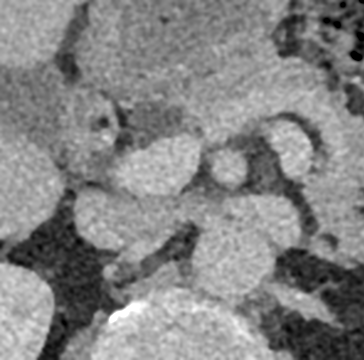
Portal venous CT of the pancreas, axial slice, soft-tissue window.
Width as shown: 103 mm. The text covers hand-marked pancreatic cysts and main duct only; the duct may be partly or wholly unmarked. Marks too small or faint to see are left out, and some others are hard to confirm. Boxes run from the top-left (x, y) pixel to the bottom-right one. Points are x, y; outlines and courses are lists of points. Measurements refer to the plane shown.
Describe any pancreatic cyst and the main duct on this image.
This slice shows a cystic lesion in the pancreas, about 15 by 12 mm. It measures about 10 HU. The edge of the cyst runs through 150,102 162,102 177,107 181,113 181,122 179,127 171,134 160,135 142,147 139,144 140,133 135,128 134,108 137,104.